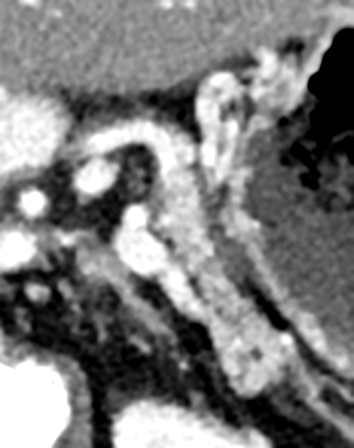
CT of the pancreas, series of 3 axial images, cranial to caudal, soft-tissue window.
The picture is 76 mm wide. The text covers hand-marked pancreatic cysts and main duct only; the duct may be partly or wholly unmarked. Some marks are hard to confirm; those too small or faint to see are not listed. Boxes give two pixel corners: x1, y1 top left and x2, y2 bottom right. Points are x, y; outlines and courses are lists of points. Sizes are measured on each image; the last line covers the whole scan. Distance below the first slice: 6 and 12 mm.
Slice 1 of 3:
No pancreatic cyst is seen on this slice. The main pancreatic duct is cut across, about 3 mm in diameter. Position of the main duct: (254, 354).
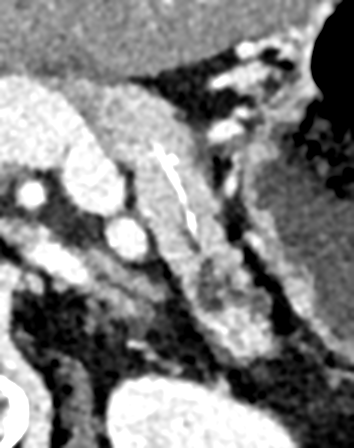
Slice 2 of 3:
Pancreatic cystic lesion, about 8 by 5 mm in this plane. The main duct can be followed for about 20 mm on this slice, 3 to 5 mm in diameter. Cyst: x1=234 y1=291 x2=269 y2=313. The main duct runs through 186,233 206,267 214,305.
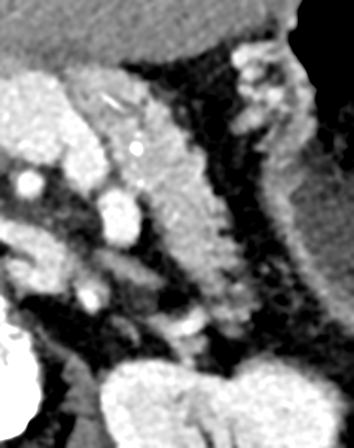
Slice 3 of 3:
The main duct can be followed for about 8 mm on this slice, about 2 mm in diameter. The main duct runs through 126,104 141,122.
IMPRESSION: One cystic lesion in the pancreas, 12 mm. The main duct measures up to about 5 mm.